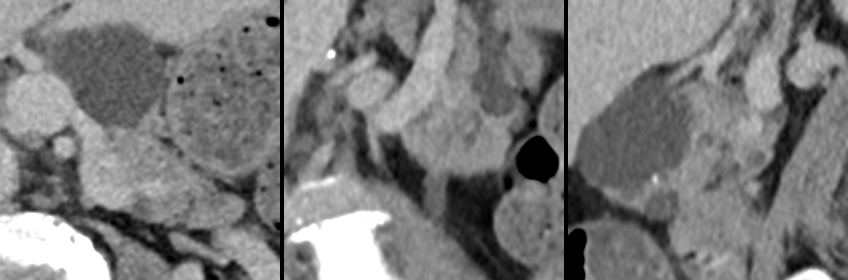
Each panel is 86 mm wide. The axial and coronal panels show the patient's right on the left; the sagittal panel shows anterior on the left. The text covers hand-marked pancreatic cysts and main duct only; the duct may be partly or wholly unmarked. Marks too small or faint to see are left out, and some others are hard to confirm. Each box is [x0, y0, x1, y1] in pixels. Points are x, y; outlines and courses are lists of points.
Portal venous phase CT of the upper abdomen, axial, coronal and sagittal images through one lesion, left to right, soft-tissue window.
On this image: Pancreatic cystic lesion, seen in three planes. On these planes it measures about 6 mm transverse, 8 mm anteroposterior and 2 mm craniocaudal. The panels also cut five other cystic lesions. The main pancreatic duct is visible on the coronal and sagittal panels, about 4 mm in caliber. The lesion lies about 12 mm from the main pancreatic duct. Position of the cyst on the axial panel: [129, 196, 149, 218]. Cyst on the coronal panel at [411, 114, 429, 120]. Position of the cyst on the sagittal panel: [761, 113, 787, 120].
Impression: Pancreatic cystic lesion, up to 8 mm.